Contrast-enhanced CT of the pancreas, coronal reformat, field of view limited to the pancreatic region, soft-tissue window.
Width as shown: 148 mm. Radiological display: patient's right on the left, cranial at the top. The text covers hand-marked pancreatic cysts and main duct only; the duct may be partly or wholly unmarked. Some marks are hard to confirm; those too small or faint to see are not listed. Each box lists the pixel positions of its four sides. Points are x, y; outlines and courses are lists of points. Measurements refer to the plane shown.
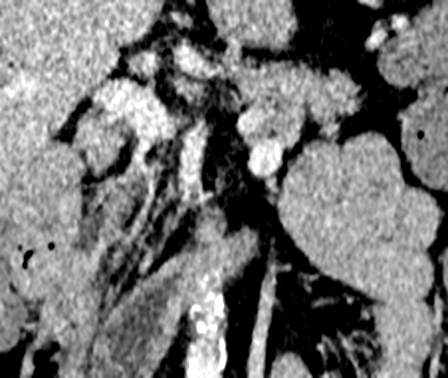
This plane shows a cyst in the pancreas, about 6 mm. The main pancreatic duct is cut across, about 4 mm in caliber. Cyst at left=129, top=181, right=146, bottom=197. Main duct: (277, 104).